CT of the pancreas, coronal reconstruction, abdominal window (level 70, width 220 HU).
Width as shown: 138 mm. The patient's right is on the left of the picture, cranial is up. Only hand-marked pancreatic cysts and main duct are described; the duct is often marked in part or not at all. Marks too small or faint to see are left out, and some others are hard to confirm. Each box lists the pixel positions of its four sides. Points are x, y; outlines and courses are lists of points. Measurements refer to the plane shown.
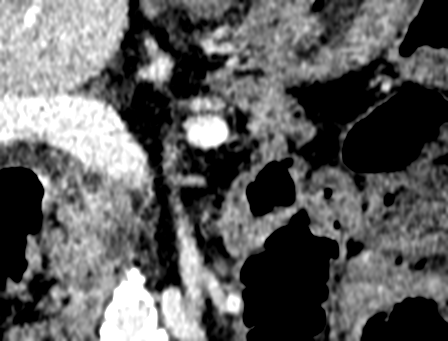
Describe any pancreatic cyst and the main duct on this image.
There are two pancreatic cysts in view. They are listed from left to right on the picture. The first is about 7 x 6 mm. The second is about 1.1 x 1.0 cm. The attenuation of the second is about 35 HU; the surrounding tissue measures about 70 HU. First cyst at left=81, top=173, right=101, bottom=192. Outline of the second cyst: (115, 224) (128, 225) (136, 237) (133, 245) (123, 255) (118, 256) (111, 255) (104, 239) (105, 233).